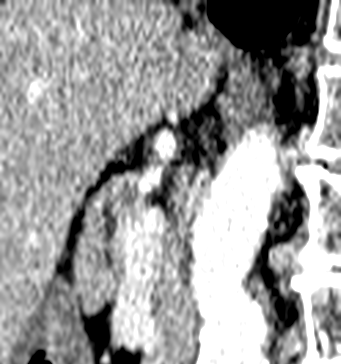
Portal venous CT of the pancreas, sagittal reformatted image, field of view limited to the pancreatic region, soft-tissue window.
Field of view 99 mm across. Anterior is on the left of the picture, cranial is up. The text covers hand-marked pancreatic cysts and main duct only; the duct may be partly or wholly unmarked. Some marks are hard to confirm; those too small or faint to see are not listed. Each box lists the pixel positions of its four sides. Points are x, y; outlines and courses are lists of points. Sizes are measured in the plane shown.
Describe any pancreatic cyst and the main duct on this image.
Pancreatic cystic lesion, about 7 x 4 mm in this plane. Cyst: left=105, top=213, right=117, bottom=236.